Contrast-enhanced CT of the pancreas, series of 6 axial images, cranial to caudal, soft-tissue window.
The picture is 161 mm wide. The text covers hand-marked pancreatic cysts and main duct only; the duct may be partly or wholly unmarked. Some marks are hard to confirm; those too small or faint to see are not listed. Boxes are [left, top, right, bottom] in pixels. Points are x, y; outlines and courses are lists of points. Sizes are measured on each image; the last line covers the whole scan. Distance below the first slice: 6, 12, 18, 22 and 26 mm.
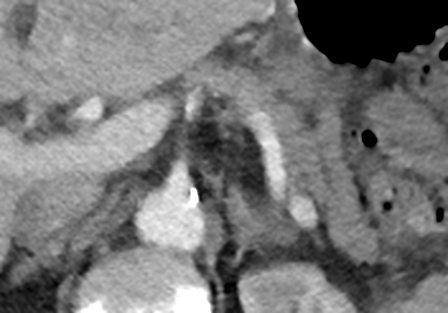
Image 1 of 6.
The main pancreatic duct meets this plane in two places, about 3 mm wide. The first duct segment runs through 319,147 325,171. Second duct segment at (328, 182).
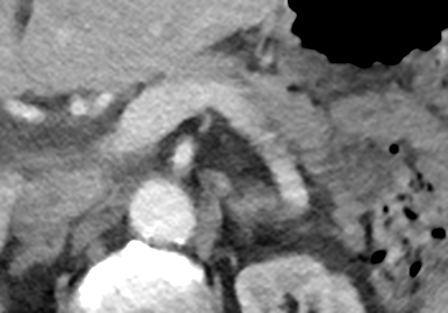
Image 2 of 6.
A 10 mm stretch of the main pancreatic duct lies in the plane, about 2 mm in diameter. Course of the main duct: 233,75 247,83.
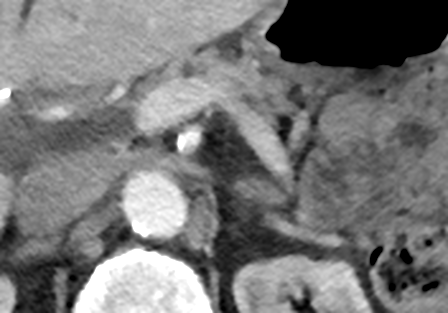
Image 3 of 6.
There is a pancreatic cyst, measuring about 6 by 5 mm on this slice. Cyst at [181, 62, 193, 77].
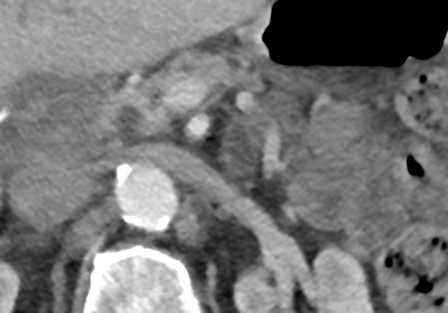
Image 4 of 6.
The main duct crosses this plane, about 3 mm wide. Position of the main duct: (186, 69).
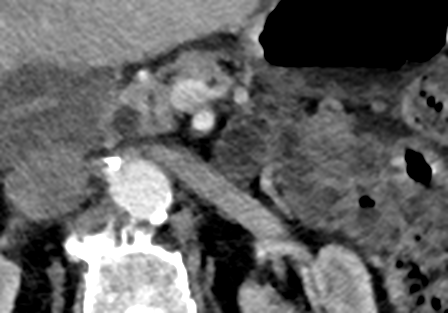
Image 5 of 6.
This slice does not pass through a cyst. The main duct crosses this plane, about 4 mm wide. Main duct: (166, 79).
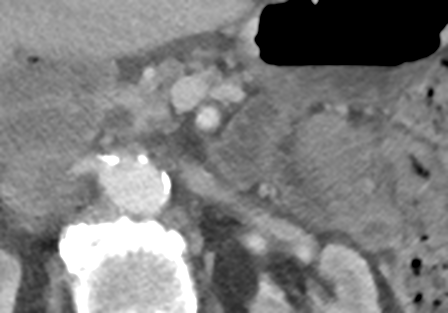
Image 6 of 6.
This slice does not pass through a cyst. The main pancreatic duct is cut across, about 4 mm wide. Position of the main duct: (161, 86).
IMPRESSION: Largest pancreatic cyst up to 9 mm. The main duct measures up to about 4 mm.